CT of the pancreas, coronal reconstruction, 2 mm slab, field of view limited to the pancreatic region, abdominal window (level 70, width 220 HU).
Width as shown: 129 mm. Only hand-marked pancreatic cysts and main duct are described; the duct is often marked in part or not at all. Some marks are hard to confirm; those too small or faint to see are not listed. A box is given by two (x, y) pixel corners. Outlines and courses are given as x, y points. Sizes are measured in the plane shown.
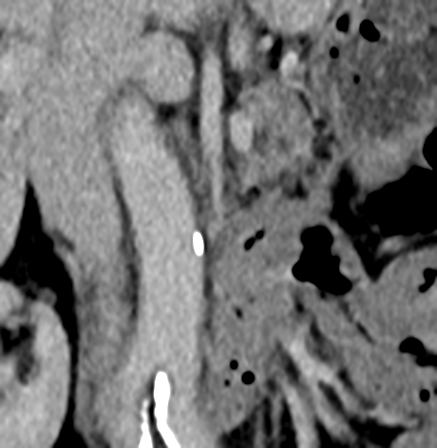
- Main duct: The main duct crosses this plane, about 3 mm wide.
- Position: Position of the main duct: (284, 146).
- Impression: Main duct up to about 3 mm wide where seen.